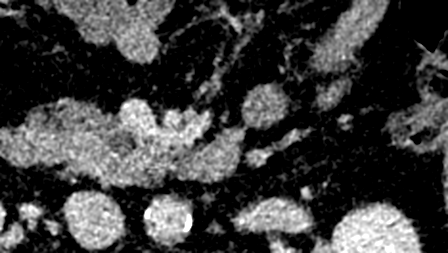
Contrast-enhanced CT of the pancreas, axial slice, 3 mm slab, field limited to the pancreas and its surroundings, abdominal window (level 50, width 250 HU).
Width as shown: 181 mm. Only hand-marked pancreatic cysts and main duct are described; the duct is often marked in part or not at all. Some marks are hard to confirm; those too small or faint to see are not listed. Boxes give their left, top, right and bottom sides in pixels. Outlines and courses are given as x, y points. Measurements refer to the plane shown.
On this image: One pancreatic cyst appears as two separate parts on this slice. They are listed from left to right on the picture. The first is about 6 by 4 mm. The second is about 12 x 10 mm. The first and second are under 3 mm apart and together measure about 17 x 11 mm. The second measures about 25 HU. First part at left=108, top=118, right=118, bottom=128. The edge of the second part runs through (117, 130) (125, 131) (132, 137) (135, 142) (135, 148) (124, 157) (121, 157) (110, 147) (109, 136) (110, 134) (112, 134).
IMPRESSION: Cyst in the pancreas.